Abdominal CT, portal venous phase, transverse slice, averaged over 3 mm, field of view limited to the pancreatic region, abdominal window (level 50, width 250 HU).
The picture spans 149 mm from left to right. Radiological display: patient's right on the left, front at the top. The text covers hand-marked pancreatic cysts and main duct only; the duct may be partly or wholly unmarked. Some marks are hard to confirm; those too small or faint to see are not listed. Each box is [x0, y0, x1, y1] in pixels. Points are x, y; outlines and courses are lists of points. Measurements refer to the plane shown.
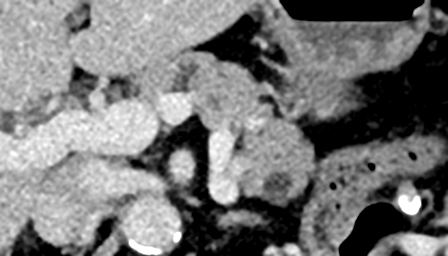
Two pancreatic cysts are seen on this slice. They are listed from left to right on the picture. The first measures about 6 x 4 mm. The second is about 10 by 8 mm. The second measures about 0 HU. First cyst at [180, 63, 197, 75]. The edge of the second cyst runs through 274,172 285,173 290,176 291,182 284,192 270,194 264,190 264,179.